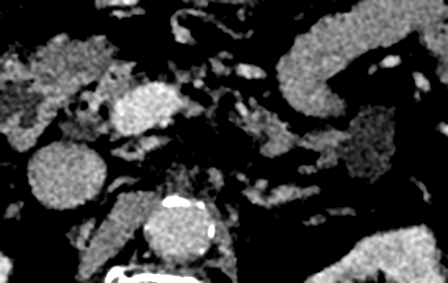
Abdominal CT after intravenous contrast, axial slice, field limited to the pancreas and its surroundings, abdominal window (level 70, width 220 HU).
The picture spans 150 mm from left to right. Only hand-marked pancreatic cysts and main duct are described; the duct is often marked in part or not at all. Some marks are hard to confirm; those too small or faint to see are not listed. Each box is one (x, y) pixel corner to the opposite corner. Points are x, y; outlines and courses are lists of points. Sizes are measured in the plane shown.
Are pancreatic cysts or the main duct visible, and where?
This slice shows a cyst in the pancreas, about 2.8 x 1.9 cm. Its attenuation is about -5 HU. The edge of the cyst runs through 369,103 377,103 393,107 396,112 396,136 394,140 396,154 393,160 393,168 383,181 377,185 364,185 351,178 348,174 347,166 340,151 341,143 359,108.